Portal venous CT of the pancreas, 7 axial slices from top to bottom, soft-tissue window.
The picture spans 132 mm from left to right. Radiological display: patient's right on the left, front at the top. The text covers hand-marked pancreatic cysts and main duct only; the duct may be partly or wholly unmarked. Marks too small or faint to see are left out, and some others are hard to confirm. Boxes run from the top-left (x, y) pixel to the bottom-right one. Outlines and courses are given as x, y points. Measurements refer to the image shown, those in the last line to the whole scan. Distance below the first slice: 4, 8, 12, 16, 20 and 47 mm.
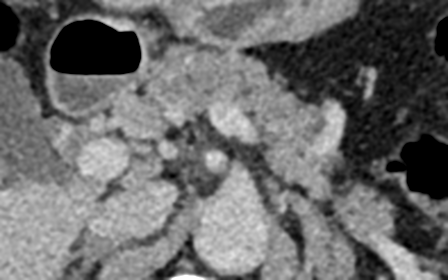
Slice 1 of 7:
There is a pancreatic cyst, measuring about 4 mm on this slice. Position of the cyst: (246, 91).
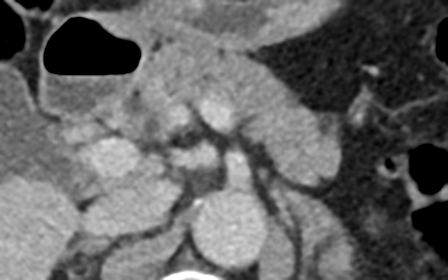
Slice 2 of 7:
One pancreatic cyst appears as two separate parts on this slice. From left to right on the picture: The first is about 7 x 6 mm. The second is about 4 mm. First part: (123, 98) to (144, 116). Second part: (151, 126).
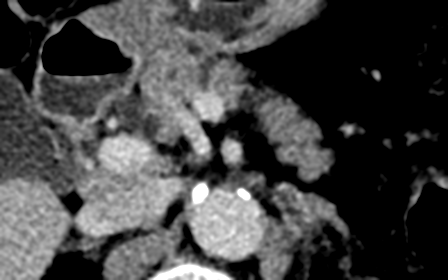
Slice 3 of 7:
There is a pancreatic cyst, measuring about 15 x 10 mm on this slice. It measures about 15 HU, against about 65 HU in the tissue around it. The edge of the cyst runs through 130,96 139,99 141,110 145,115 152,115 158,120 159,126 153,135 148,136 139,130 132,132 120,125 114,108 115,102 119,98.
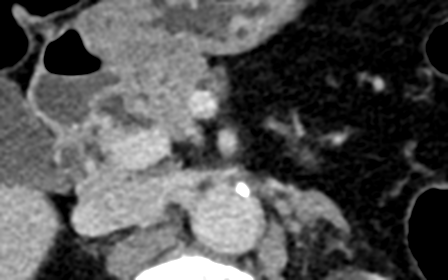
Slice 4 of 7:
There is a pancreatic cyst, measuring about 16 by 9 mm on this slice. Outline of the cyst: 112,94 120,94 123,97 125,109 130,113 142,117 146,121 147,126 133,125 125,129 116,127 113,125 109,116 100,114 98,112 99,104 107,96.
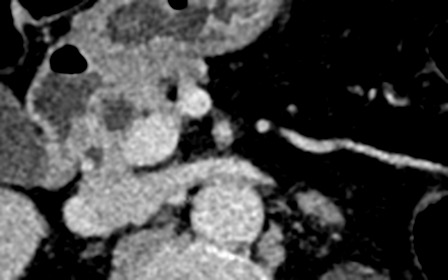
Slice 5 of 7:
There is a pancreatic cyst, measuring about 10 mm on this slice. Outline of the cyst: 107,98 121,98 132,108 132,116 124,128 111,131 105,126 101,115 101,105.
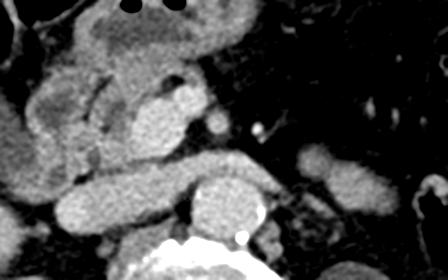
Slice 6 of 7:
This slice shows a cyst in the pancreas, about 7 mm. Cyst at (106, 100) to (126, 123).
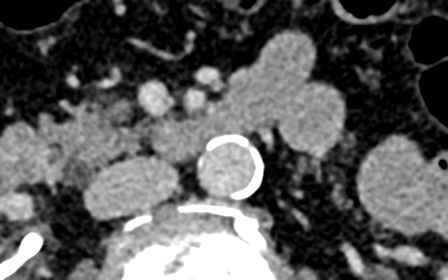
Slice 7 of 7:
Pancreatic cyst, about 10 by 8 mm in this plane. The edge of the cyst runs through 69,161 85,162 90,166 90,175 80,186 66,186 61,182 61,167.
Impression: Three cystic lesions of the pancreas, the largest 24 mm.